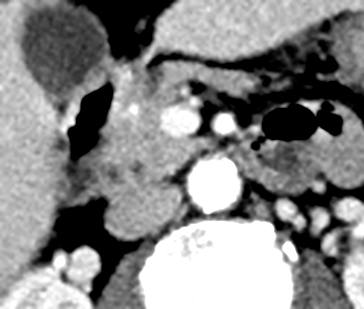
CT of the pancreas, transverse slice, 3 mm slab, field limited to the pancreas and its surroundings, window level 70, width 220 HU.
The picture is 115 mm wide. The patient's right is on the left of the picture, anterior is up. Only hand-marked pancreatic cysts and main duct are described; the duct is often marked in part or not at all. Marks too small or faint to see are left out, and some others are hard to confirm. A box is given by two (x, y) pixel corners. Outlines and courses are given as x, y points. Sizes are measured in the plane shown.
{"cysts": "Pancreatic cystic lesion, about 8 by 5 mm in this plane.", "main duct": "The main duct crosses this plane, about 3 mm wide.", "position": "Cyst: (147, 67)-(161, 92). Position of the main duct: (137, 167).", "impression": "Cystic lesion in the pancreas. Main duct up to about 3 mm wide where seen."}